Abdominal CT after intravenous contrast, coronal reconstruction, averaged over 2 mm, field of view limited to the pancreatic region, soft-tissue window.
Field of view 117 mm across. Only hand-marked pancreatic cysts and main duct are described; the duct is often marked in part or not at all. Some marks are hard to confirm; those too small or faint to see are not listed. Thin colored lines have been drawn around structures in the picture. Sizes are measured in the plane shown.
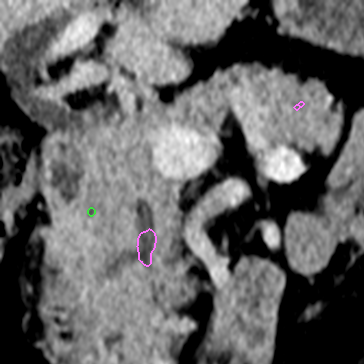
Description: The structure outlined in green is a cystic lesion of the pancreas. The pink outline marks the main pancreatic duct. The main duct crosses this plane, 4 to 6 mm in diameter.
Conclusion: Main duct up to about 6 mm wide where seen.